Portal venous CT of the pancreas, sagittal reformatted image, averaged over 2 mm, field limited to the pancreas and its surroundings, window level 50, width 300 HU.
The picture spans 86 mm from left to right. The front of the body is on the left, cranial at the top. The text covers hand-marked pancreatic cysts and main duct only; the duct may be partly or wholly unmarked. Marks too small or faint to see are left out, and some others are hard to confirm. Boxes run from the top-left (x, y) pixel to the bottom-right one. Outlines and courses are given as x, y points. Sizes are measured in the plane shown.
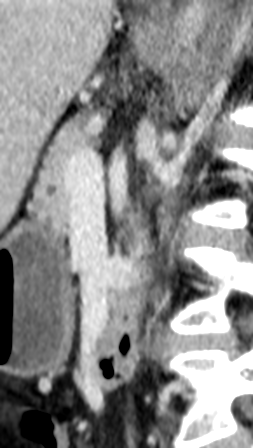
No pancreatic cyst is seen on this plane. The main duct crosses this plane, about 3 mm in diameter. Main duct at (51, 189).